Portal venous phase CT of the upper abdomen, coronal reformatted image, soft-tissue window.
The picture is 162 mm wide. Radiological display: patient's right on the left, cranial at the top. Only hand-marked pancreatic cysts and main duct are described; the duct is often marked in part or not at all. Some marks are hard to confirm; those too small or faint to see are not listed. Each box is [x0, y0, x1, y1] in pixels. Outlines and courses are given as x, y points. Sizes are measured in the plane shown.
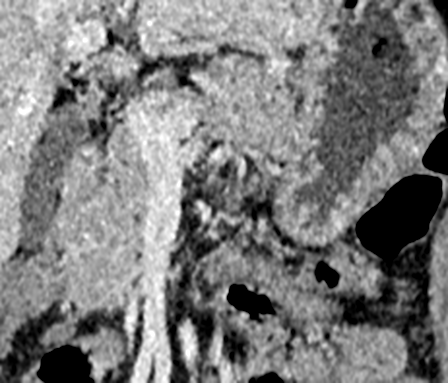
On this image: There is a pancreatic cyst, measuring about 4 mm on this plane. The distance from it to the main pancreatic duct is about 8 mm. The main duct crosses this plane, about 2 mm wide. Position of the cyst: (116, 182). Main duct: (139, 166).
Conclusion: Pancreatic cyst, up to 4 mm. Main duct up to about 2 mm wide where seen.